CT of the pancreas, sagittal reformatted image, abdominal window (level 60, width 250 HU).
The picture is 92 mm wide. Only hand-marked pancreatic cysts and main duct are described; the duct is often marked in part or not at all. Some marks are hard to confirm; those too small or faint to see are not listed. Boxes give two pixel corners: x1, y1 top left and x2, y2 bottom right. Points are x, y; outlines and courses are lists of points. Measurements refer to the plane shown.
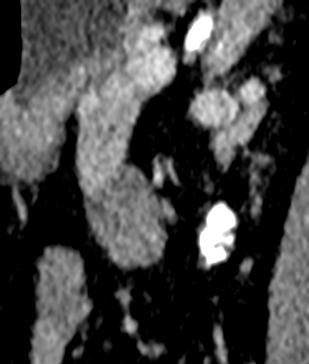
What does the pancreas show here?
A cystic lesion is seen in the pancreas; it measures about 4 mm here. Cyst: (112, 129).